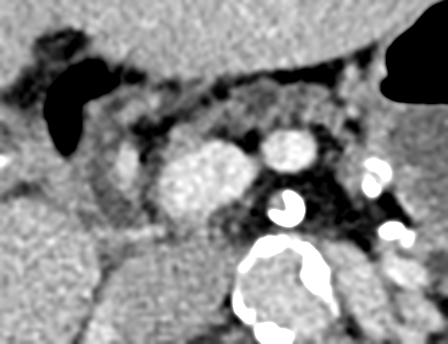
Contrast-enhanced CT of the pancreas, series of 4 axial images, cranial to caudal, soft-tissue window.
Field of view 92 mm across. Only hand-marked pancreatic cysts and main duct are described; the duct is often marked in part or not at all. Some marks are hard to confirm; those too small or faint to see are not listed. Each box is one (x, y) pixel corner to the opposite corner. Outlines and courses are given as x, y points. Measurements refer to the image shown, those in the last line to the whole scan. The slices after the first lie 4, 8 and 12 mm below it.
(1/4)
This slice shows a cystic lesion in the pancreas, about 7 x 6 mm. Position of the cyst: (240, 85) to (275, 112).
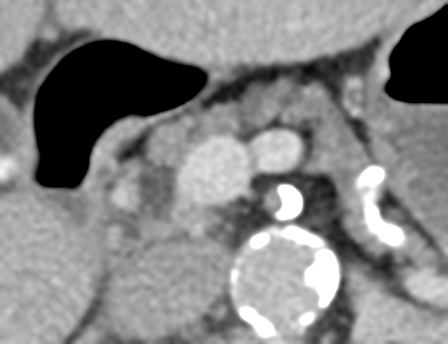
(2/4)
The main pancreatic duct is cut across, about 3 mm in caliber. Main duct at (196, 129).
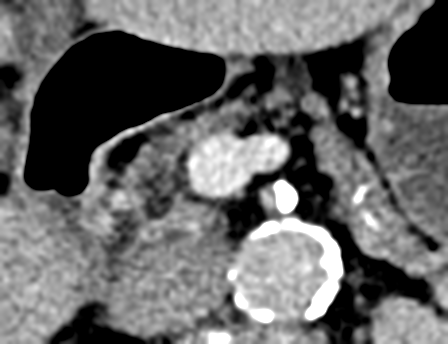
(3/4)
This slice shows two cystic lesions in the pancreas. They are listed from left to right on the picture. The first measures about 8 by 6 mm. The second is about 5 mm. Position of the first cyst: (278, 62) to (311, 95). Second cyst: (317, 200).
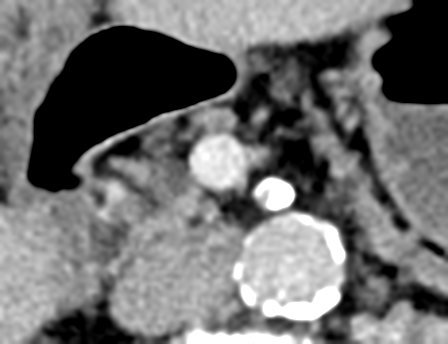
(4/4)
This slice shows two cystic lesions in the pancreas. They are listed from left to right on the picture. The first is about 6 by 5 mm. The second is about 10 x 6 mm. Position of the first cyst: (279, 61) to (304, 91). Position of the second cyst: (317, 176) to (355, 210).
Summary: Largest pancreatic cystic lesion up to 12 mm.